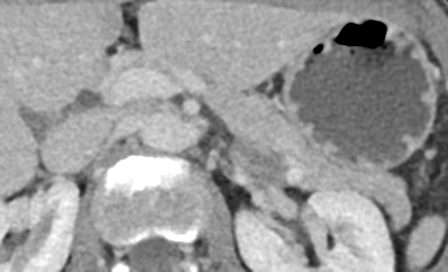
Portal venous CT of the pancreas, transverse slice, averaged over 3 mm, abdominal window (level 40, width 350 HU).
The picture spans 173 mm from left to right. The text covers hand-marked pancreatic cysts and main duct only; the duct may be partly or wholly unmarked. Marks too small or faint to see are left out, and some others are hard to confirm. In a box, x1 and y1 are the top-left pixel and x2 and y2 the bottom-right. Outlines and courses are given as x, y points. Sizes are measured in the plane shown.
Findings: The main pancreatic duct is cut across, 10 to 14 mm in diameter. Main duct: (268, 163).
Conclusion: Main pancreatic duct up to about 14 mm in this view.